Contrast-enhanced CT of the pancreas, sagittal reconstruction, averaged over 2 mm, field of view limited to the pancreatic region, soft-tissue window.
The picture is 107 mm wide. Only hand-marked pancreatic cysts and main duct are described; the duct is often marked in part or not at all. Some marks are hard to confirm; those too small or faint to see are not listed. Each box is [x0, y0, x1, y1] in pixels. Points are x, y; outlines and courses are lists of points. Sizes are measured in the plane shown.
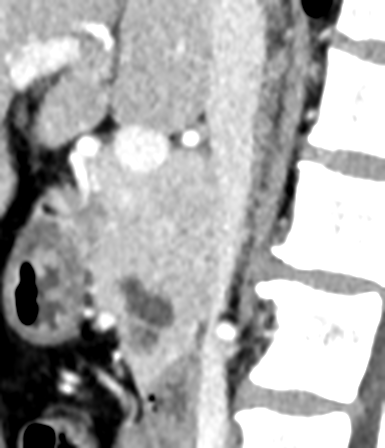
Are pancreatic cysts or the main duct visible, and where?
A cystic lesion is seen in the pancreas; it measures about 2.1 x 1.2 cm here. Its attenuation is about 20 HU. Cyst at [121, 276, 173, 348].